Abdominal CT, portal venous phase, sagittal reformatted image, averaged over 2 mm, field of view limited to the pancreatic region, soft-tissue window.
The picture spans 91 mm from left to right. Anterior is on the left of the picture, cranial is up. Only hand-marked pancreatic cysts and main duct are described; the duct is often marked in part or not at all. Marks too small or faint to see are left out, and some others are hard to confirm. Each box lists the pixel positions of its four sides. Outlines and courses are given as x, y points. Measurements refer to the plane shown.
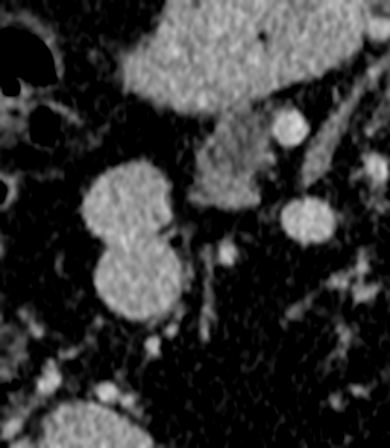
There is a pancreatic cyst, measuring about 17 by 12 mm on this plane. It measures about 0 HU. Outline of the cyst: (244, 110) (251, 113) (263, 135) (254, 160) (239, 176) (226, 178) (209, 164) (204, 147) (217, 139) (224, 138) (229, 132) (232, 118).